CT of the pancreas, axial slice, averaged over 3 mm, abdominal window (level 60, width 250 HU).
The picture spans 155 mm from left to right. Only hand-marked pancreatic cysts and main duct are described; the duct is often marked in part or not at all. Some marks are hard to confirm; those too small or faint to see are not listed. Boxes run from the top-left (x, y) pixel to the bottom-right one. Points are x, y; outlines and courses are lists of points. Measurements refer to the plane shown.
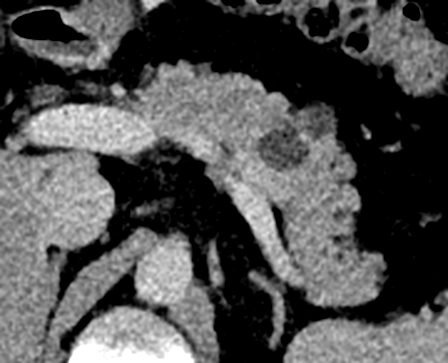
A single pancreatic lesion appears as two separate cystic areas that join on other planes. They are listed from left to right on the picture. The first measures about 18 by 17 mm. The second is about 11 by 8 mm. The first and second are under 3 mm apart and together measure about 28 x 16 mm. First part: (259, 122) to (308, 171). Second part: (303, 109) to (329, 138).